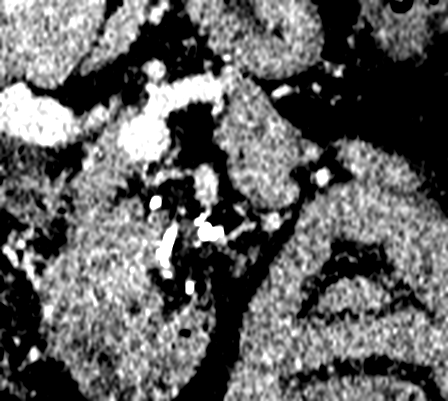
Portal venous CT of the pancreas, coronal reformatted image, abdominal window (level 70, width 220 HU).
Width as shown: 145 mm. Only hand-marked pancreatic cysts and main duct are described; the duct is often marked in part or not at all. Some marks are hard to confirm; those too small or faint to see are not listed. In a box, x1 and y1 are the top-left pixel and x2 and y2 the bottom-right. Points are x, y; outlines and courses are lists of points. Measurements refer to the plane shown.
Description: The main pancreatic duct is cut across, about 3 mm wide. Position of the main duct: (258, 130).
Conclusion: Main duct up to about 3 mm wide where seen.